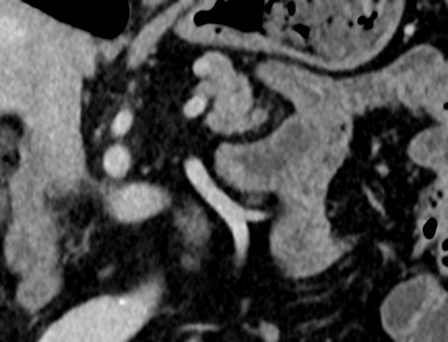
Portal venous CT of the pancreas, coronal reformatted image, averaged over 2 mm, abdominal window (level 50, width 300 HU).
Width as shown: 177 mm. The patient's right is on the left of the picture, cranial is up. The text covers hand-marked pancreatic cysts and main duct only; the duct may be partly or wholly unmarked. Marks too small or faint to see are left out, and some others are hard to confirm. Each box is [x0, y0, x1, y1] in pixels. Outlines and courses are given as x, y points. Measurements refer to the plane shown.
No pancreatic cyst is seen on this plane. The main pancreatic duct is cut across, about 3 mm wide. Main duct at (238, 89).